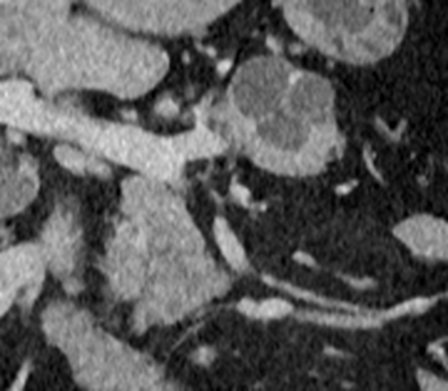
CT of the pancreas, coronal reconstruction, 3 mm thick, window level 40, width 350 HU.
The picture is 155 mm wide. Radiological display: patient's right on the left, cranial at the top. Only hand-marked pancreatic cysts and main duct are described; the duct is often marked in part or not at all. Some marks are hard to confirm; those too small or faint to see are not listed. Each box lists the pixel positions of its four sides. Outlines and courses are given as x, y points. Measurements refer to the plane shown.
On this image: There is a pancreatic cyst, measuring about 3.6 x 3.0 cm on this plane. It measures about 10 HU. Cyst: left=233, top=56, right=332, bottom=151.
Summary: Pancreatic cyst.